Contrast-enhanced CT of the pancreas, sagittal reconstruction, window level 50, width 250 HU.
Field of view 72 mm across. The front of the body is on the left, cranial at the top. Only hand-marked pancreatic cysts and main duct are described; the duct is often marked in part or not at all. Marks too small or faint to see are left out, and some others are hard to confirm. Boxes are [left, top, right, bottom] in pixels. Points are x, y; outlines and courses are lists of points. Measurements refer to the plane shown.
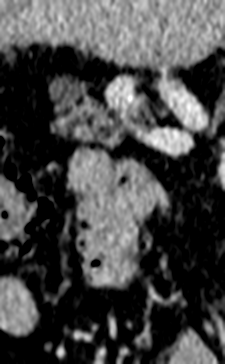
This plane shows a cyst in the pancreas, about 7 by 6 mm. Position of the cyst: [54, 81, 73, 98].